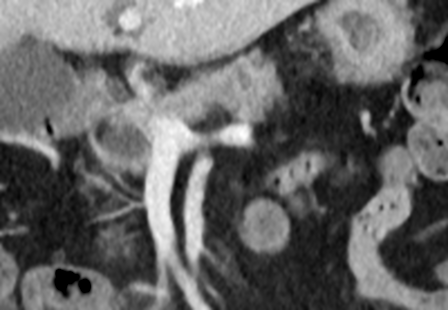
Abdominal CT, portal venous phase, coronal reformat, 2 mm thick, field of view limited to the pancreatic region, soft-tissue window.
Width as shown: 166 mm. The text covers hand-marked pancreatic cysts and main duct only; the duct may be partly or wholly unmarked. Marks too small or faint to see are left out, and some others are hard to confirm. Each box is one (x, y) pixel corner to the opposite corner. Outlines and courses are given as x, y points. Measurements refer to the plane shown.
- Cysts: There is a pancreatic cyst, measuring about 19 x 13 mm on this plane.
- Measurements: Its attenuation is about 10 HU.
- Position: The edge of the cyst runs through 126,124 130,124 136,129 140,130 148,141 145,152 135,158 129,158 116,153 110,153 103,145 99,143 99,140 107,129 111,127 120,128.
- Impression: Pancreatic cyst.